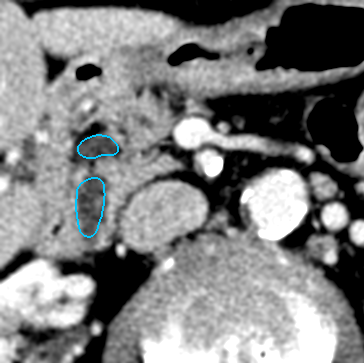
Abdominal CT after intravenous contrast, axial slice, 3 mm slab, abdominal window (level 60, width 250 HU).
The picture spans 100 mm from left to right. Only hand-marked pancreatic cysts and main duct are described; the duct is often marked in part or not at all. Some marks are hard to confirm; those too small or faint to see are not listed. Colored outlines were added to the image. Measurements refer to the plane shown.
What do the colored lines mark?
The structures outlined in blue are cystic lesions of the pancreas. Two pancreatic cystic lesions are seen on this slice. They are listed from left to right, the upper first where one lies above another. The first measures about 11 by 6 mm. The second measures about 16 by 7 mm. The attenuation of the second is about 10 HU.